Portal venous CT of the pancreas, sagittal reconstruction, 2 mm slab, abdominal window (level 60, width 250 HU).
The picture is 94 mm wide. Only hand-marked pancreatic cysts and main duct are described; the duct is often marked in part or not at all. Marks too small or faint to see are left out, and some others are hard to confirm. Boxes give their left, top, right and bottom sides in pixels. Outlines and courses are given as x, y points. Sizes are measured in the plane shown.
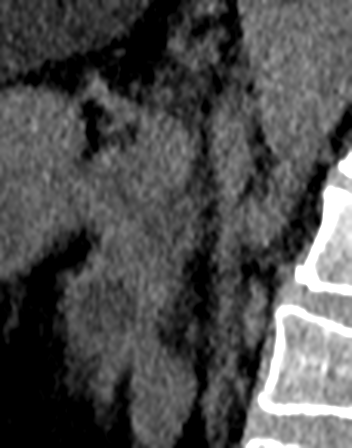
- Cysts: There is a pancreatic cyst, measuring about 20 by 19 mm on this plane.
- Measurements: Its attenuation is about 0 HU.
- Position: Outline of the cyst: (105, 271) (110, 279) (120, 279) (127, 290) (137, 296) (138, 302) (135, 308) (143, 323) (118, 332) (105, 341) (90, 341) (82, 334) (82, 325) (78, 319) (78, 308) (72, 300) (89, 280).
- Impression: Cyst in the pancreas.